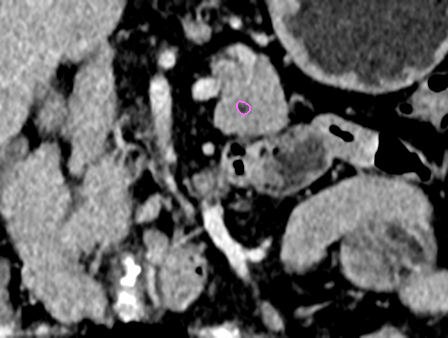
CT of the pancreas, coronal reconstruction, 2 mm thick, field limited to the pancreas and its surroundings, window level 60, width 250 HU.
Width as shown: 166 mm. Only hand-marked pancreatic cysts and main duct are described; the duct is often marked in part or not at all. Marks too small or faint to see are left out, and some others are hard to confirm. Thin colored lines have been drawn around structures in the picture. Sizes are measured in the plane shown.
Findings: The pink outline marks the main pancreatic duct. The main pancreatic duct is cut across, about 3 mm in diameter.
Conclusion: Main pancreatic duct up to about 3 mm in this view.